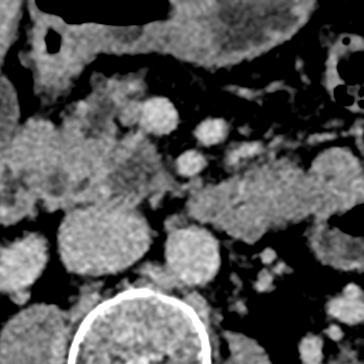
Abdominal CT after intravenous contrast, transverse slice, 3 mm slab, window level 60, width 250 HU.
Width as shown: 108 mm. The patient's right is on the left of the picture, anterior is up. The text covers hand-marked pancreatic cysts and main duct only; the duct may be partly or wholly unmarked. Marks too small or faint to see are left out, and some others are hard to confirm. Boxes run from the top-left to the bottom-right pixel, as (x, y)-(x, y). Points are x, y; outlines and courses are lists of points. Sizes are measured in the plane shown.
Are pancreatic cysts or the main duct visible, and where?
This slice shows two cysts in the pancreas. They are listed from left to right on the picture. The first is about 17 x 8 mm. The second measures about 17 x 12 mm. Outline of the first cyst: (97, 73) (103, 75) (105, 78) (105, 87) (102, 91) (111, 99) (115, 109) (107, 118) (101, 129) (96, 128) (87, 120) (87, 116) (95, 109) (97, 104) (97, 95) (92, 81) (94, 75). The edge of the second cyst runs through (140, 149) (143, 150) (143, 155) (151, 160) (158, 170) (154, 184) (150, 187) (142, 186) (138, 191) (130, 191) (122, 196) (113, 197) (111, 195) (112, 187) (109, 175) (126, 158).